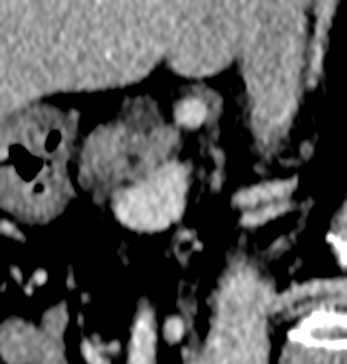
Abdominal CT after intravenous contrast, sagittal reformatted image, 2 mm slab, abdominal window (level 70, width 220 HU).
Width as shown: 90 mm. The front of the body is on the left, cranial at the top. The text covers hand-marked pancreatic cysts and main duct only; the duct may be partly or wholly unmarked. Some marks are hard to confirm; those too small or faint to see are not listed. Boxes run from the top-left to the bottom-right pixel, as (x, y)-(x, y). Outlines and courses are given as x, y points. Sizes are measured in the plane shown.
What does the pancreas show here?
This plane shows a cystic lesion in the pancreas, about 10 by 9 mm. Cyst: (120, 94)-(156, 126).